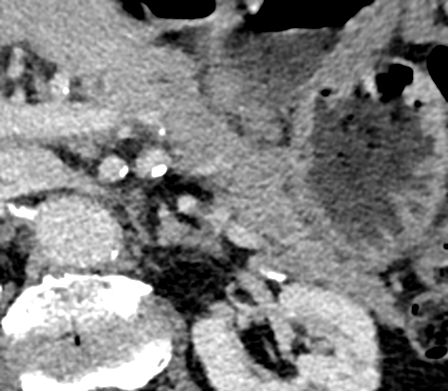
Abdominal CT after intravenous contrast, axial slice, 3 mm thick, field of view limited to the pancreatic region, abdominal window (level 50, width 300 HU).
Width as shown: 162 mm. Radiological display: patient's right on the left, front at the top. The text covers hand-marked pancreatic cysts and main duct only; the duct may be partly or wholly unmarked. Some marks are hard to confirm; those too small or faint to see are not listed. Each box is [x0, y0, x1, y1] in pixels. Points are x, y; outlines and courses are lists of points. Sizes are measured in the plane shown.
On this image: This slice does not pass through a cyst. The main pancreatic duct is cut across, about 2 mm in caliber. Main duct at (160, 78).
Impression: Main duct up to about 2 mm wide where seen.